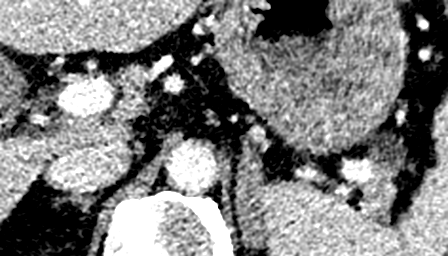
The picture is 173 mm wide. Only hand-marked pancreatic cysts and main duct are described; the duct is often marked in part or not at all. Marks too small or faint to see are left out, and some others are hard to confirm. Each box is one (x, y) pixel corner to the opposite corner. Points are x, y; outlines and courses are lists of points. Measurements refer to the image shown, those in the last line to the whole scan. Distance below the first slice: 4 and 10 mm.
Abdominal CT after intravenous contrast, series of 3 axial images, cranial to caudal, soft-tissue window.
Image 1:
There is a pancreatic cystic lesion, measuring about 15 by 11 mm on this slice. Outline of the cyst: 375,134 389,135 394,142 401,147 402,156 397,158 391,164 380,162 378,160 377,151 368,144 368,139.
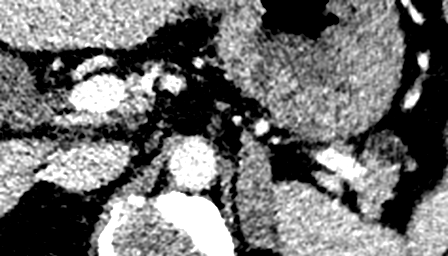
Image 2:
This slice shows a cystic lesion in the pancreas, about 17 by 14 mm. Outline of the cyst: 383,131 389,131 406,147 407,152 402,161 380,165 366,148 365,144 369,136.
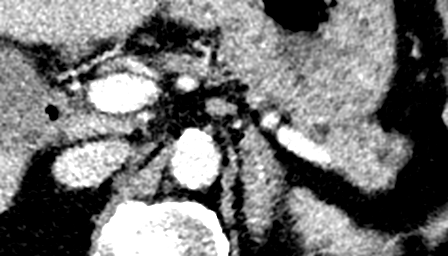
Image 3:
A cystic lesion is seen in the pancreas; it measures about 6 by 4 mm here. Position of the cyst: (377, 149) to (389, 161).
Conclusion: Pancreatic cystic lesion, up to 17 mm.